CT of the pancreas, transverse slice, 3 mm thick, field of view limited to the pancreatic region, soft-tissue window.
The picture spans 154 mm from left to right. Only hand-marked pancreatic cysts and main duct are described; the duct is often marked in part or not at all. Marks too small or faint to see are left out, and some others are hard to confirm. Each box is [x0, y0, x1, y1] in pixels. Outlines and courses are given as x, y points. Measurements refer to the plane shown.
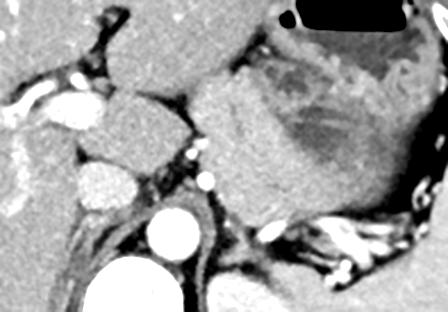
Findings: No pancreatic cyst is seen on this slice. The main pancreatic duct meets this plane in two places, about 2 mm in caliber. The first duct segment runs through 233,107 239,130. Second duct segment: (275, 186).
Conclusion: Main duct up to about 2 mm wide where seen.